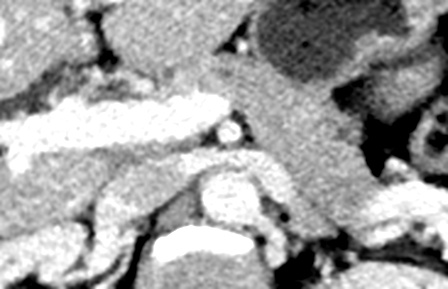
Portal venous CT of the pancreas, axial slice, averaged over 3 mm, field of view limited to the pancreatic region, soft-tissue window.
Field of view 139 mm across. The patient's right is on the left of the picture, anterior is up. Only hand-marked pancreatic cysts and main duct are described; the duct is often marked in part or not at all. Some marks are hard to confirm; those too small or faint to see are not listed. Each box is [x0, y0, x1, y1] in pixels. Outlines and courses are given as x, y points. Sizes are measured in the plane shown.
No pancreatic cyst is seen on this slice. The main duct crosses this plane, about 3 mm in caliber. Main duct at (224, 74).